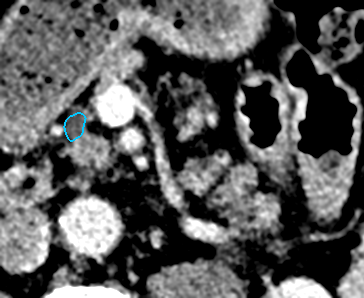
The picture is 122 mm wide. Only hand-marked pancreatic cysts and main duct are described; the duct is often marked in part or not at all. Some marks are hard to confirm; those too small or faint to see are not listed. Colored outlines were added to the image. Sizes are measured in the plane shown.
Portal venous phase CT of the upper abdomen, axial image, averaged over 3 mm, field of view limited to the pancreatic region, abdominal window (level 60, width 250 HU).
Findings: The blue outline marks a pancreatic cyst. Pancreatic cyst, about 9 x 6 mm in this plane.
Impression: Pancreatic cyst.